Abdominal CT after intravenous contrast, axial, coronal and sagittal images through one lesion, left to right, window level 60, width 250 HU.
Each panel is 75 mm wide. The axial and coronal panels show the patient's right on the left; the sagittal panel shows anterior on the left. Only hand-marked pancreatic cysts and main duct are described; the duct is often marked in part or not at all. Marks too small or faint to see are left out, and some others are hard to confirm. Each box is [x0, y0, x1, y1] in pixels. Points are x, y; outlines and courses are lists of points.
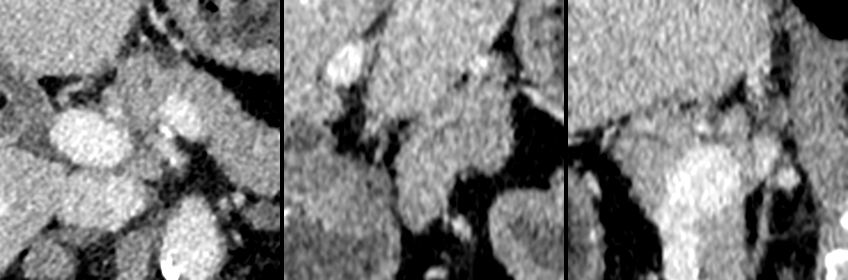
- Lesion: All three panels show a cyst in the pancreas. Dimensions on these planes: 3 (transverse) x 3 (AP) x 2 (craniocaudal) mm. The panels also cut one other cyst.
- Position: Cyst on the axial panel at (146, 83). Position of the cyst on the coronal panel: (438, 132). Cyst on the sagittal panel at (651, 137).
- Impression: 3 mm cyst in the pancreas.